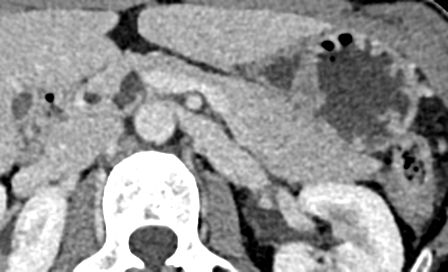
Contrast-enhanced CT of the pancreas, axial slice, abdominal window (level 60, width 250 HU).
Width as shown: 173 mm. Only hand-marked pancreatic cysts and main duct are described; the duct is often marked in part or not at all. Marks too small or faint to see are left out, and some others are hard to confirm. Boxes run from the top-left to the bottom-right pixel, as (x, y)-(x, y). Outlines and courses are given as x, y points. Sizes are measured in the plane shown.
This slice shows a cyst in the pancreas, about 16 x 9 mm. It measures about 20 HU, against about 100 HU in the tissue around it. Outline of the cyst: (131, 71) (137, 73) (143, 84) (143, 90) (140, 91) (132, 101) (119, 108) (114, 103) (112, 98) (120, 89) (120, 84) (124, 77).